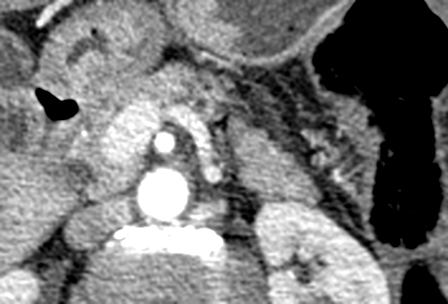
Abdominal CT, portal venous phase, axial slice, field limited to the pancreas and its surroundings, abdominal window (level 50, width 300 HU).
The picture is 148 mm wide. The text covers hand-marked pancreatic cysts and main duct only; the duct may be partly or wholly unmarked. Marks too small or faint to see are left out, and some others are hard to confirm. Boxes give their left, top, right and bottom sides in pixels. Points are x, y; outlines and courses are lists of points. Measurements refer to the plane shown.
There is a pancreatic cyst, measuring about 7 by 3 mm on this slice. The main duct crosses this plane, about 2 mm in caliber. Cyst at left=181, top=79, right=193, bottom=96. Main duct at (117, 106).